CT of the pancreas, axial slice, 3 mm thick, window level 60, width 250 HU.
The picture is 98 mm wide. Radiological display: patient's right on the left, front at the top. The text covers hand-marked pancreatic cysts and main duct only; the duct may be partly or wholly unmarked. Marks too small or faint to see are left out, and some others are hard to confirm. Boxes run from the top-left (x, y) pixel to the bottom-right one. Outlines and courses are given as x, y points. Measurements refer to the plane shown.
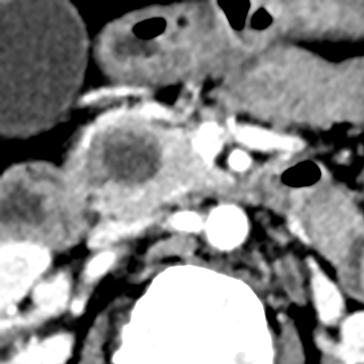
- Cysts: A cystic lesion is seen in the pancreas; it measures about 21 by 15 mm here.
- Measurements: Its attenuation is about 25 HU; the surrounding tissue measures about 120 HU.
- Position: Position of the cyst: (89, 131) to (159, 185).
- Impression: Pancreatic cystic lesion.